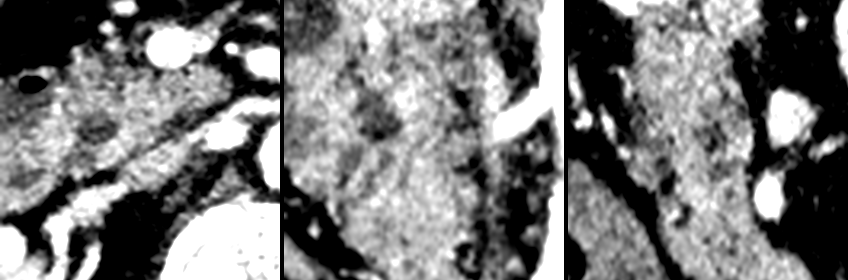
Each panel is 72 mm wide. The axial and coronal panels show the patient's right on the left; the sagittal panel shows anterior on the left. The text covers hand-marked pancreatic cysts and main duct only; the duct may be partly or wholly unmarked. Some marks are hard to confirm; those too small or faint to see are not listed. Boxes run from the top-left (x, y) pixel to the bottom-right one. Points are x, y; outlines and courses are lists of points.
Abdominal CT after intravenous contrast, three planes through a lesion (from the left: axial, coronal, sagittal), soft-tissue window.
FINDINGS: Pancreatic cystic lesion, seen in three planes. Here it spans about 10 mm from side to side, 7 mm from front to back and 7 mm from top to bottom. Its attenuation is about 5 HU. Position of the cyst on the axial panel: (77, 116) to (112, 144). Position of the cyst on the coronal panel: (361, 112) to (397, 138). Cyst on the sagittal panel at (699, 124) to (725, 151).
Impression: Pancreatic cystic lesion, up to 10 mm.